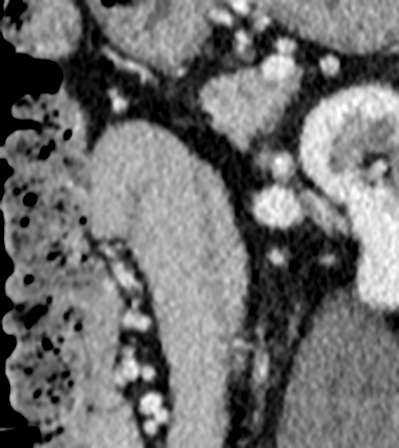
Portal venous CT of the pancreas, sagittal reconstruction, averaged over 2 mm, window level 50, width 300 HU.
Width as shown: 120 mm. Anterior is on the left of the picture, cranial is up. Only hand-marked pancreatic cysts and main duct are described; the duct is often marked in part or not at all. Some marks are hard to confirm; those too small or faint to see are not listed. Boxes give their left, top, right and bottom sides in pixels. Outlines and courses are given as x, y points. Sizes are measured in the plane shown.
No pancreatic cyst is seen on this plane. The main duct crosses this plane, about 2 mm in caliber. Position of the main duct: (241, 90).